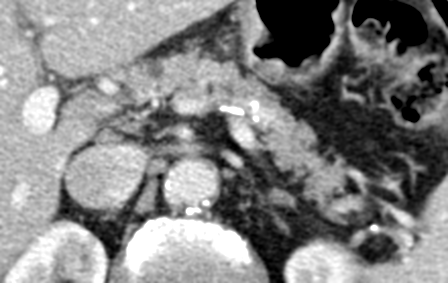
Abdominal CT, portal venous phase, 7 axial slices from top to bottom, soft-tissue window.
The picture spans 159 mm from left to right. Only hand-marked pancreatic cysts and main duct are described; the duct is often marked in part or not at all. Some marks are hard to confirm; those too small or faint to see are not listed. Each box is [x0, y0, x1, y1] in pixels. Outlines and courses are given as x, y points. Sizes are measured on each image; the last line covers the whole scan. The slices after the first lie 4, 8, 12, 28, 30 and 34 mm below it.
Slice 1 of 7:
A cyst is seen in the pancreas; it measures about 6 mm here. Cyst: [148, 59, 163, 75].
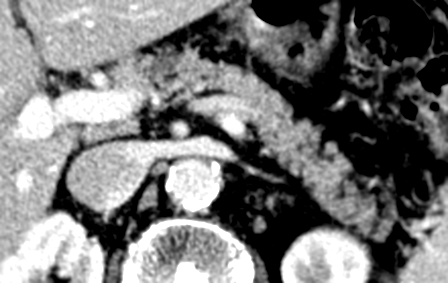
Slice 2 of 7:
This slice shows a cyst in the pancreas, about 8 by 7 mm. The main pancreatic duct meets this plane in two places, about 2 mm wide. Cyst: [152, 56, 172, 73]. First duct segment at (203, 77). Position of the second duct segment: (299, 147).
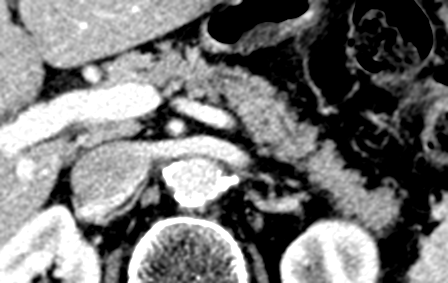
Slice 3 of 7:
The main pancreatic duct meets this plane in three places, about 3 mm wide. First duct segment at (141, 69). Course of the second duct segment: 217,73 238,79. The third duct segment runs through 280,119 292,139.
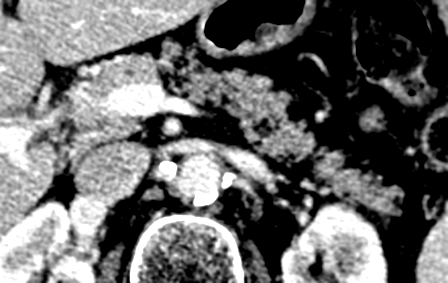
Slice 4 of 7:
This slice does not pass through a cyst. The main pancreatic duct meets this plane in two places, about 3 mm in diameter. Position of the first duct segment: (128, 72). Second duct segment at (272, 116).
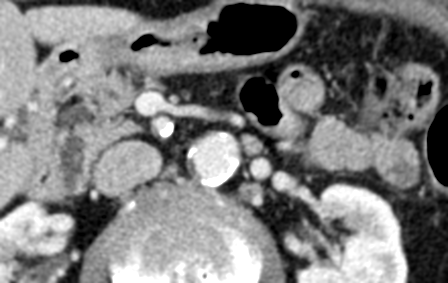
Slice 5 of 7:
There are two pancreatic cysts in view. They are listed from left to right, the upper first where one lies above another. The first measures about 11 by 5 mm. The second measures about 16 x 7 mm. The second measures about 10 HU, against about 90 HU in the tissue around it. Position of the first cyst: [61, 106, 90, 122]. Position of the second cyst: [60, 139, 80, 183].
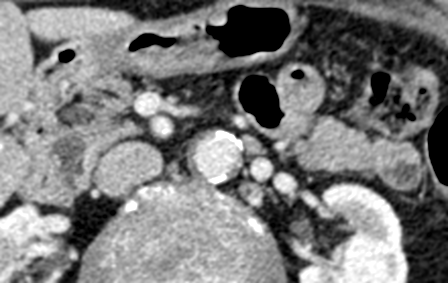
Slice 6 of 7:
Two pancreatic cysts are seen on this slice. From left to right on the picture: The first is about 16 by 10 mm. The second is about 11 by 6 mm. The first measures about 20 HU. First cyst: [54, 137, 80, 182]. Position of the second cyst: [61, 107, 90, 122].
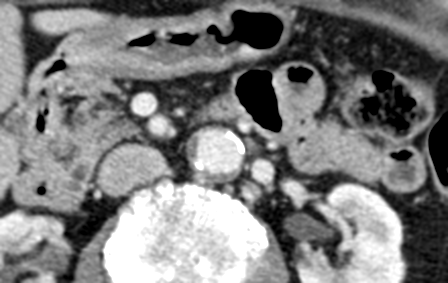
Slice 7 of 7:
Three cystic areas are seen in the pancreas on this slice. They are listed from left to right, the upper first where one lies above another. The first is about 4 mm. The second is about 7 x 4 mm. The third measures about 5 mm. The second and third are parts of one lesion that join on other planes. The second and third lie within 3 mm of each other; together they span about 13 x 5 mm. First area at (74, 118). Second area: [63, 147, 73, 165]. Position of the third area: [74, 169, 80, 183].
Impression: Three pancreatic cysts; the largest measures up to 18 mm. The main duct measures up to about 3 mm.